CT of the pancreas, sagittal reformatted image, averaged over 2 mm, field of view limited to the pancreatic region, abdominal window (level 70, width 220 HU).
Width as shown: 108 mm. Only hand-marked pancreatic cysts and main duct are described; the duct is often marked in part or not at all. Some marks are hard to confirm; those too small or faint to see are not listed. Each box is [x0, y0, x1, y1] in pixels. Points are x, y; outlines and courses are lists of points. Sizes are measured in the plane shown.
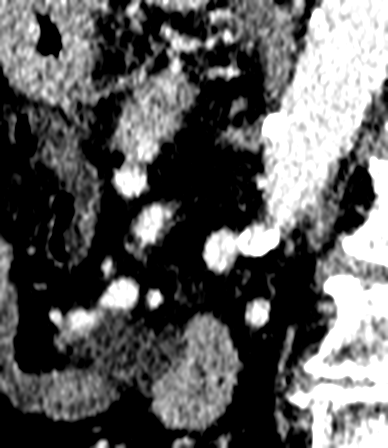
- Cysts: A cyst is seen in the pancreas; it measures about 3.4 x 2.4 cm here.
- Position: Cyst: [64, 310, 181, 391].
- Impression: Pancreatic cyst.